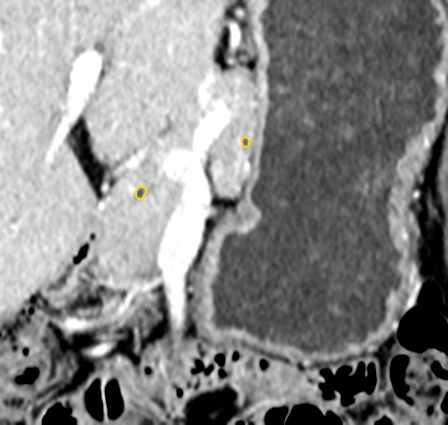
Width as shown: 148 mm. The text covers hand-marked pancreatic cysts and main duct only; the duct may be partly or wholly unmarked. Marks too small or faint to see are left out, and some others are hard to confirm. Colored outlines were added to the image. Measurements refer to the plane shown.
Abdominal CT after intravenous contrast, coronal reformat, averaged over 2 mm, field of view limited to the pancreatic region, abdominal window (level 50, width 250 HU).
The structure outlined in yellow is the main pancreatic duct. No pancreatic cyst is seen on this plane. The main duct is cut in two separate segments on this plane, 2 to 4 mm in caliber.